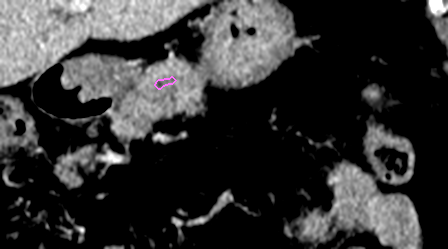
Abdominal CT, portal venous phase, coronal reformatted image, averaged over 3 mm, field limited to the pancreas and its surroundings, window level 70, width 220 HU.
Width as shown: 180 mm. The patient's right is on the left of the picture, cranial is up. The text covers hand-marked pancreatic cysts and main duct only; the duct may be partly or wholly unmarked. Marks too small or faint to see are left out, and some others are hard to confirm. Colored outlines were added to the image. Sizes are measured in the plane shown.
FINDINGS: The pink outline marks the main pancreatic duct. An 8 mm stretch of the main pancreatic duct lies in the plane, about 2 mm in diameter.
Impression: Main pancreatic duct up to about 2 mm in this view.